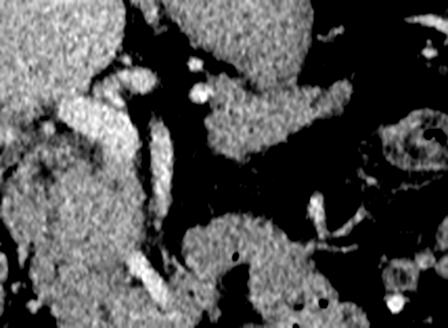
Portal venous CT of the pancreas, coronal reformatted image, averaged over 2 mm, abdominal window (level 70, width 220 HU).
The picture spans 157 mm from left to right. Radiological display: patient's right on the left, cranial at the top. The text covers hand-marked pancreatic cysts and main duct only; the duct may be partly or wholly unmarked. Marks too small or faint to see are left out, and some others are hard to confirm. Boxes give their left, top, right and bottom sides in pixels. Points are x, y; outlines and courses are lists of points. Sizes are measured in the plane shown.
FINDINGS: This plane does not pass through a cyst. The main pancreatic duct is cut across, about 4 mm wide. Position of the main duct: (115, 186).
Impression: Main duct up to about 4 mm wide where seen.